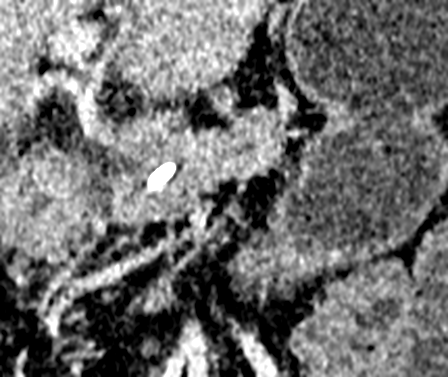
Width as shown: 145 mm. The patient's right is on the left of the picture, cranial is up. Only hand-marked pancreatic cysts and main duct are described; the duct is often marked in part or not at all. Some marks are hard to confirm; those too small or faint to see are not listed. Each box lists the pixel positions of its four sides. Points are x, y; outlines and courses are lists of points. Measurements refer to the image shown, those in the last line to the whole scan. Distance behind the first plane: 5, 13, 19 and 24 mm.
Contrast-enhanced CT of the pancreas, series of 5 coronal images, anterior to posterior, soft-tissue window.
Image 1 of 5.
No pancreatic cyst is seen on this plane. The main pancreatic duct runs in this plane for about 8 mm, about 2 mm in caliber. Course of the main duct: (238, 150) (252, 145).
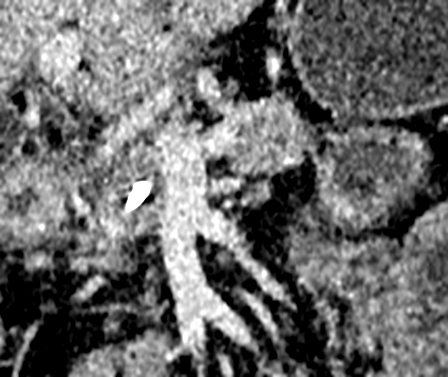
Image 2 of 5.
No pancreatic cyst is seen on this plane. The main duct crosses this plane, about 2 mm wide. Main duct at (280, 140).
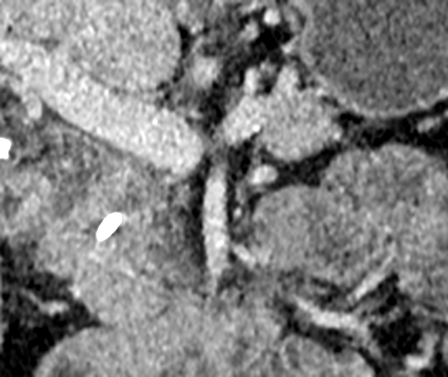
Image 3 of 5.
This plane shows a cystic lesion in the pancreas, about 7 by 3 mm. Cyst at left=153, top=217, right=171, bottom=233.
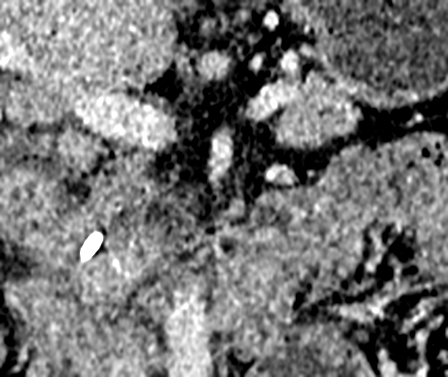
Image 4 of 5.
One pancreatic cystic lesion appears as two separate parts on this plane. They are listed from left to right on the picture. The first is about 10 x 8 mm. The second is about 13 x 9 mm. The attenuation of the first is about 25 HU. The main pancreatic duct is cut across, about 2 mm in caliber. First part at left=110, top=205, right=136, bottom=230. Second part: left=145, top=201, right=183, bottom=236. Main duct at (328, 111).
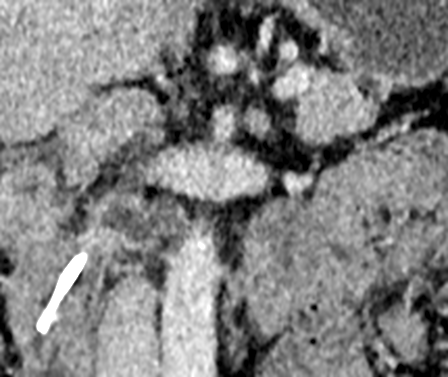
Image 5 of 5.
One pancreatic cystic lesion appears as two separate parts on this plane. They are listed from left to right on the picture. The first is about 17 x 9 mm. The second is about 4 mm. The first comes within 1 mm of the main duct here. The second comes within 1 mm of the main duct here. The main duct is cut in two separate segments on this plane, 2 to 4 mm in caliber. First part at left=103, top=200, right=148, bottom=241. Position of the second part: (162, 217). The first duct segment runs through (163, 205) (174, 235). Second duct segment at (340, 105).
Conclusion: One cystic lesion in the pancreas, 27 mm. Main pancreatic duct up to about 4 mm.